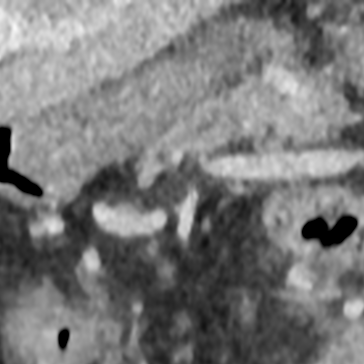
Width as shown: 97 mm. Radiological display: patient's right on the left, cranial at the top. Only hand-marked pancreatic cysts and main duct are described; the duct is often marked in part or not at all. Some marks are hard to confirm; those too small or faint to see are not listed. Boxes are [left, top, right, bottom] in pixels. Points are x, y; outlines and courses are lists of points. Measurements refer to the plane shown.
Abdominal CT, portal venous phase, coronal reformat, abdominal window (level 40, width 350 HU).
This plane shows a cyst in the pancreas, about 4 mm. The main pancreatic duct runs in this plane for about 8 mm, about 2 mm wide. Cyst: (160, 155). The main duct runs through 197,128 213,121.